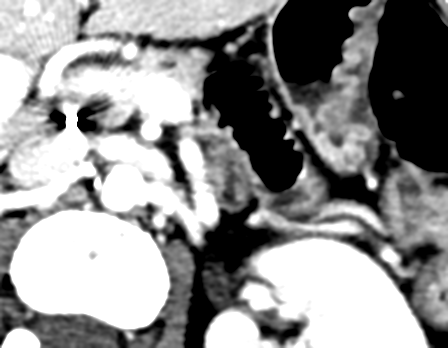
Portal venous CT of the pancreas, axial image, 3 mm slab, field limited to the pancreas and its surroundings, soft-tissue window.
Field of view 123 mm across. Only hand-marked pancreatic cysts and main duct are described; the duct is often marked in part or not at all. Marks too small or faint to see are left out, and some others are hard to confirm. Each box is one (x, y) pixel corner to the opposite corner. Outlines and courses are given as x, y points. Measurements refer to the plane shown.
No pancreatic cyst is seen on this slice. The main pancreatic duct is cut across, about 3 mm in caliber. Main duct: (171, 64).